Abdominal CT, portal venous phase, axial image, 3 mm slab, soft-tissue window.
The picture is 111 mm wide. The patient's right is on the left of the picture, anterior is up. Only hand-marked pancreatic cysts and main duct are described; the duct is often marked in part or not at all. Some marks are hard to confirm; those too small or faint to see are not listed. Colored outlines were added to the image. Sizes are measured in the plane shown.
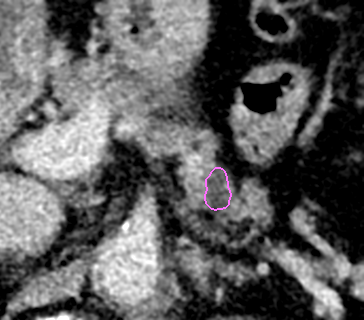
On this image: The pink outline marks a pancreatic cyst. Pancreatic cyst, about 12 by 7 mm in this plane. It measures about 15 HU.
Conclusion: Cyst in the pancreas.